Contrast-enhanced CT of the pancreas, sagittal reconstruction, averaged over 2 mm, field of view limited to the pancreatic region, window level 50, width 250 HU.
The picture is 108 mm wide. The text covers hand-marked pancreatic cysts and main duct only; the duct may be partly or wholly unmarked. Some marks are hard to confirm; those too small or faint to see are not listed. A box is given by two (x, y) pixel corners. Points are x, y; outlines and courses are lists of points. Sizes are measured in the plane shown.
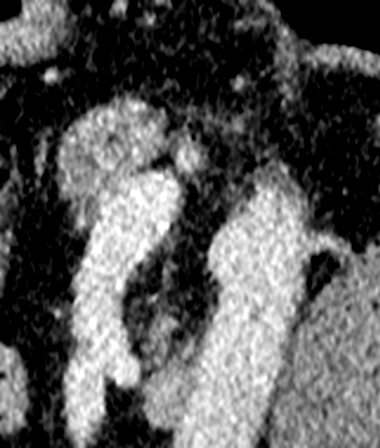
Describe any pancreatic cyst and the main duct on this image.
This plane shows a cyst in the pancreas, about 6 x 4 mm. Position of the cyst: (77, 149)-(93, 165).